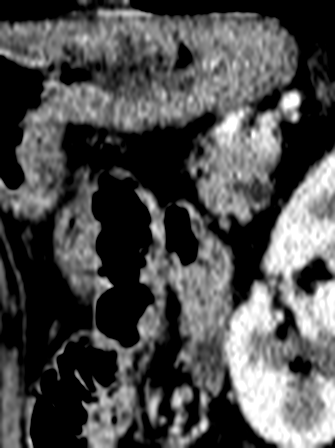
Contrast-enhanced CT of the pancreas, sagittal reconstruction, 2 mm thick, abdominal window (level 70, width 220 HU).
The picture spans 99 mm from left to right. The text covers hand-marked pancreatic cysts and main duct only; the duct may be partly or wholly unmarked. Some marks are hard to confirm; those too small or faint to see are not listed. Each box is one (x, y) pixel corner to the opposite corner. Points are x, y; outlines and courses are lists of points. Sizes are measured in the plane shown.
A cystic lesion is seen in the pancreas; it measures about 12 x 8 mm here. It measures about 5 HU. The edge of the cyst runs through 252,177 258,179 268,190 268,195 261,202 254,204 250,204 241,193 235,193 230,190 235,178 247,182.